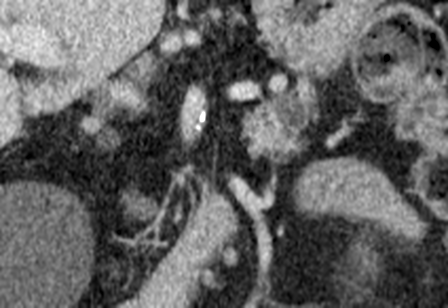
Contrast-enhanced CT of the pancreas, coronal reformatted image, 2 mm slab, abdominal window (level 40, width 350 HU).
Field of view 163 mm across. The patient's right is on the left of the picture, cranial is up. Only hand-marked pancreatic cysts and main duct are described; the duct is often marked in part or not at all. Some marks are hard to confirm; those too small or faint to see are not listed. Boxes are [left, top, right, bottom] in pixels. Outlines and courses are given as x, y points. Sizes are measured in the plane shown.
This plane shows a cystic lesion in the pancreas, about 18 by 11 mm. It measures about 20 HU. Cyst: [272, 90, 305, 137].